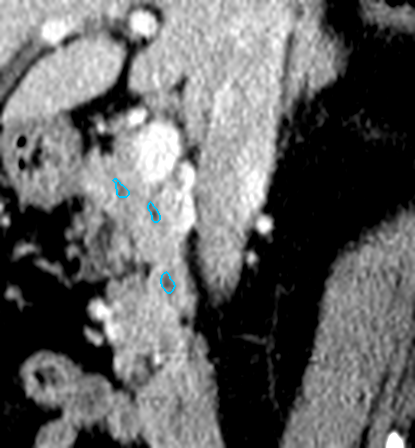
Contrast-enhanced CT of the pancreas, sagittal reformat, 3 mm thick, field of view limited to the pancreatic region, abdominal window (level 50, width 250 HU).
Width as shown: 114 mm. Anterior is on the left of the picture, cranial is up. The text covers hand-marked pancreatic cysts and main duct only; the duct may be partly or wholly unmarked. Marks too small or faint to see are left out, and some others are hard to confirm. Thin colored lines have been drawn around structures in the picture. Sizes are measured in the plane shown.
- Outlines: The structure outlined in blue is the main pancreatic duct.
- Cysts: This plane does not pass through a cyst.
- Main duct: The main pancreatic duct meets this plane in three places, about 3 mm wide.
- Impression: Main pancreatic duct up to about 3 mm in this view.